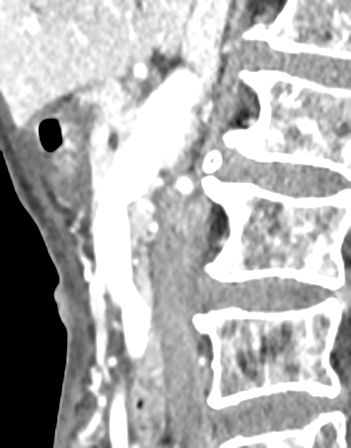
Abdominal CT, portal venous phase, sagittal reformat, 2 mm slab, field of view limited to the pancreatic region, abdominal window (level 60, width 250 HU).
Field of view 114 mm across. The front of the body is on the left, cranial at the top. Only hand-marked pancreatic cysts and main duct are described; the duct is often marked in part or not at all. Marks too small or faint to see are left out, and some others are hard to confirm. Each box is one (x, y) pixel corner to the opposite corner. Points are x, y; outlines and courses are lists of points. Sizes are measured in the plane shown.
Description: No pancreatic cyst is seen on this plane. The main duct crosses this plane, about 4 mm in caliber. Main duct: (112, 139).
Conclusion: Main pancreatic duct up to about 4 mm in this view.